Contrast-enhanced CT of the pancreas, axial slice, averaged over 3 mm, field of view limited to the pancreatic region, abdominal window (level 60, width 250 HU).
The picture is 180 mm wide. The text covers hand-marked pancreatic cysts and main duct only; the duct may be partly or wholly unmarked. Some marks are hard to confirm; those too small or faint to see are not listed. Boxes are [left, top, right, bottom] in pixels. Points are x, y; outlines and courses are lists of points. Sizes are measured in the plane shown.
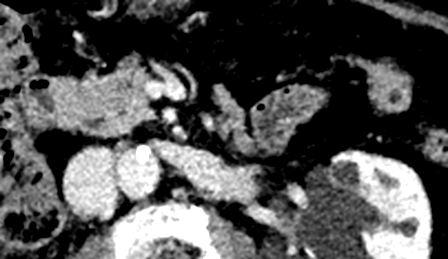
FINDINGS: No pancreatic cyst is seen on this slice. The main duct crosses this plane, about 3 mm in diameter. Position of the main duct: (123, 112).
Impression: Main pancreatic duct up to about 3 mm in this view.